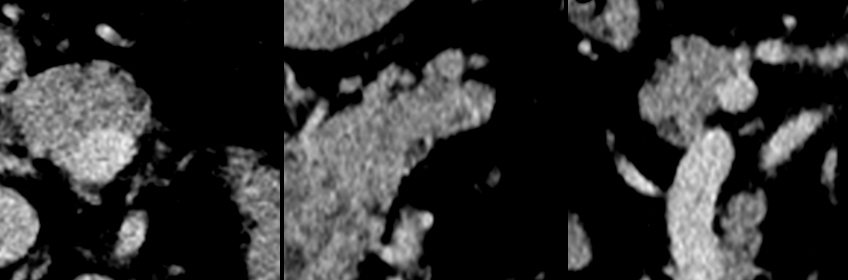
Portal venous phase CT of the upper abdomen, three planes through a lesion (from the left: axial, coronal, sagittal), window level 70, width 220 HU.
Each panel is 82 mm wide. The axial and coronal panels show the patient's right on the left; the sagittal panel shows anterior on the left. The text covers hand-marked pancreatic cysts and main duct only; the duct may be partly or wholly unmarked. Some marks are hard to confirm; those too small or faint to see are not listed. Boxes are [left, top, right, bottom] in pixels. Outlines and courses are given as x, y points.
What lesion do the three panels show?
Pancreatic cystic lesion, seen in three planes. On these planes it measures about 6 mm transverse, 6 mm anteroposterior and 8 mm craniocaudal. The panels also cut one other cystic lesion. Cyst on the axial panel at [127, 93, 146, 111]. Outline of the cyst on the coronal panel: 419,136 423,138 426,151 421,157 408,163 405,160 405,154 409,143. Cyst on the sagittal panel: [659, 115, 680, 137].